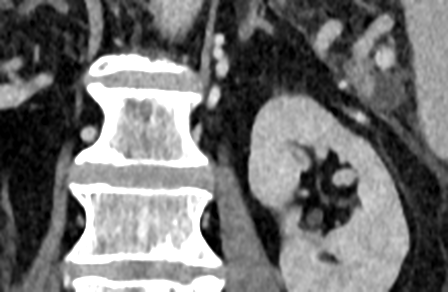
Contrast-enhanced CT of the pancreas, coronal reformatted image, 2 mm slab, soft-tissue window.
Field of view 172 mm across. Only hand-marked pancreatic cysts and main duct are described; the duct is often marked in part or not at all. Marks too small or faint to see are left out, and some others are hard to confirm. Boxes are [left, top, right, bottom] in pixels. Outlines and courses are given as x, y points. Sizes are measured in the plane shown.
This plane shows a cyst in the pancreas, about 16 by 14 mm. It measures about 5 HU. Position of the cyst: [371, 71, 406, 112].